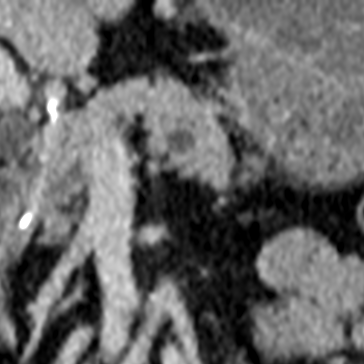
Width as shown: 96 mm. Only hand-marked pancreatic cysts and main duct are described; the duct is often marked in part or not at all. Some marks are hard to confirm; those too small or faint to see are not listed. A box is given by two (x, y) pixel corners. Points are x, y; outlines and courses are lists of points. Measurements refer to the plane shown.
Portal venous CT of the pancreas, coronal reconstruction, averaged over 2 mm, field of view limited to the pancreatic region, abdominal window (level 50, width 300 HU).
- Cysts: Pancreatic cystic lesion, about 8 by 6 mm in this plane.
- Measurements: Its attenuation is about 5 HU; the surrounding tissue measures about 70 HU.
- Main duct: The main duct crosses this plane, about 3 mm in caliber.
- Position: Position of the cyst: (166, 128)-(193, 152). Position of the main duct: (75, 172).
- Impression: Cystic lesion in the pancreas. Main duct up to about 3 mm wide where seen.